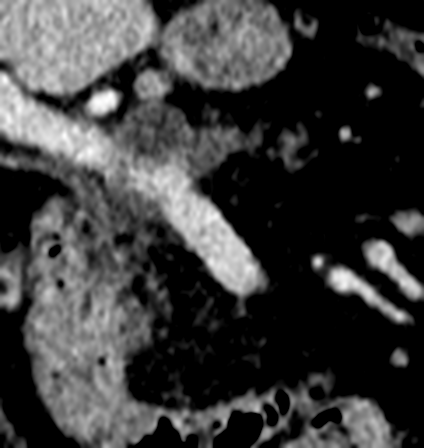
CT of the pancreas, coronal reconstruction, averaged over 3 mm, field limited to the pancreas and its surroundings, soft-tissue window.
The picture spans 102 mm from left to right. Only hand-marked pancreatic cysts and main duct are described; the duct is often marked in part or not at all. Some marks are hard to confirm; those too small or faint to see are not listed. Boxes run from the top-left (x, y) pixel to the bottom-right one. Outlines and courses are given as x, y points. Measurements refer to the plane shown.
- Cysts: There is a pancreatic cyst, measuring about 16 x 14 mm on this plane.
- Measurements: Its attenuation is about 5 HU.
- Position: Outline of the cyst: 149,98 159,99 180,109 186,121 177,143 153,160 135,156 134,147 124,135 126,113 138,100.
- Impression: Cyst in the pancreas.